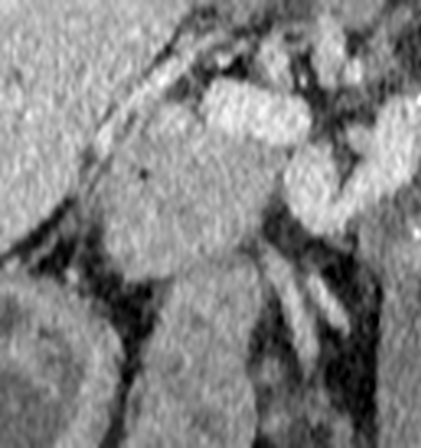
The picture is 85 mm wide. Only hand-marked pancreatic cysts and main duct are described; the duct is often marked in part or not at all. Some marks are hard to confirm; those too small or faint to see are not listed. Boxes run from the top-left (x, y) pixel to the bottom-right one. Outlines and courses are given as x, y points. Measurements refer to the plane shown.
Portal venous CT of the pancreas, sagittal reconstruction, field of view limited to the pancreatic region, window level 50, width 300 HU.
Findings: Pancreatic cystic lesion, about 3 mm in this plane. It lies about 5 mm from the main duct. The main duct can be followed for about 7 mm on this plane, about 2 mm wide. Position of the cyst: (144, 173). Course of the main duct: 169,203 183,211.
Impression: 3 mm cystic lesion in the pancreas. Main pancreatic duct up to about 2 mm in this view.